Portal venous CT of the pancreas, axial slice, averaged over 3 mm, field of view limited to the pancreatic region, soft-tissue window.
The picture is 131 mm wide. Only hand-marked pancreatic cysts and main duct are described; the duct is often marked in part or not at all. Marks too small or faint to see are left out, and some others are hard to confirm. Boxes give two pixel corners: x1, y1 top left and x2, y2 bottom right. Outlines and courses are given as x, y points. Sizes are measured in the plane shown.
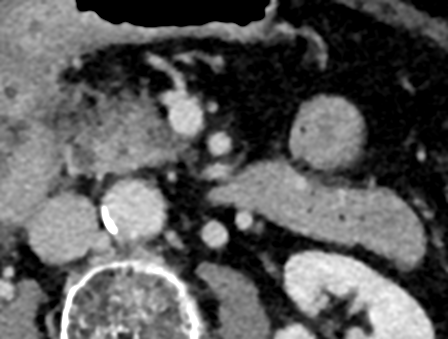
FINDINGS: The main duct crosses this plane, about 3 mm in diameter. Position of the main duct: (123, 150).
Summary: Main duct up to about 3 mm wide where seen.